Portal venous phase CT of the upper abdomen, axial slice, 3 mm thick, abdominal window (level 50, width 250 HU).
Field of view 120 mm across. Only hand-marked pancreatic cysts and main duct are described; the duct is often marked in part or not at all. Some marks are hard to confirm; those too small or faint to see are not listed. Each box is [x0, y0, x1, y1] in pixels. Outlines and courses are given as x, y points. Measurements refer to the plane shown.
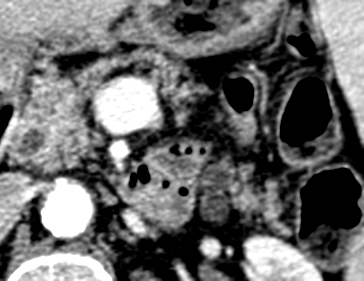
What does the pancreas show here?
A cyst is seen in the pancreas; it measures about 18 by 9 mm here. Its attenuation is about 5 HU. The main pancreatic duct is cut across, about 2 mm in diameter. Cyst at [201, 169, 227, 223]. Main duct at (75, 83).